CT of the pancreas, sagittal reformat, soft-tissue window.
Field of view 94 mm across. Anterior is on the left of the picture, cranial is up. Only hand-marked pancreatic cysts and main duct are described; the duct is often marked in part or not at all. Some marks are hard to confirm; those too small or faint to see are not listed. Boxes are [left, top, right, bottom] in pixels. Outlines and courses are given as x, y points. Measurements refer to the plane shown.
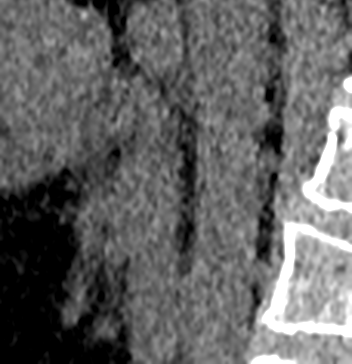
Description: This plane shows a cystic lesion in the pancreas, about 12 by 11 mm. Position of the cyst: [87, 214, 125, 254].
IMPRESSION: Cystic lesion in the pancreas.